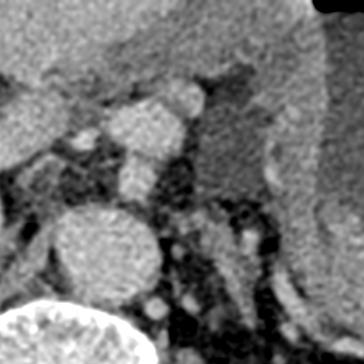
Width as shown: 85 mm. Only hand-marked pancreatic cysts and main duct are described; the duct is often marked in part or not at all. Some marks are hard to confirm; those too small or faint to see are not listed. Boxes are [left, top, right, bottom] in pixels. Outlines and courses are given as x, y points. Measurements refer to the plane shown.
Portal venous phase CT of the upper abdomen, axial slice, field of view limited to the pancreatic region, window level 50, width 250 HU.
{"cysts": "This slice shows a cyst in the pancreas, about 2.6 x 1.9 cm.", "measurements": "It measures about 5 HU.", "position": "Cyst at [190, 96, 267, 205].", "impression": "Cyst in the pancreas."}